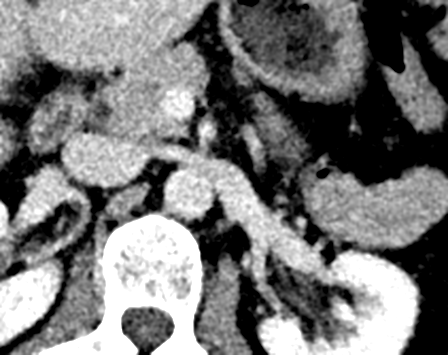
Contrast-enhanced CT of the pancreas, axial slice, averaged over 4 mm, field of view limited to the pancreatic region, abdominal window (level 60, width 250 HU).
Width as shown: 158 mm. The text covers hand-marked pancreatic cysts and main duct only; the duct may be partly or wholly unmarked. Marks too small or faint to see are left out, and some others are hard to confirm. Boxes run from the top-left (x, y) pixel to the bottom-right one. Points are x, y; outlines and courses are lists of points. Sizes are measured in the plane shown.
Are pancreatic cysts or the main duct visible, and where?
This slice does not pass through a cyst. The main pancreatic duct meets this plane in two places, about 2 mm in caliber. First duct segment: (145, 87). Position of the second duct segment: (156, 84).